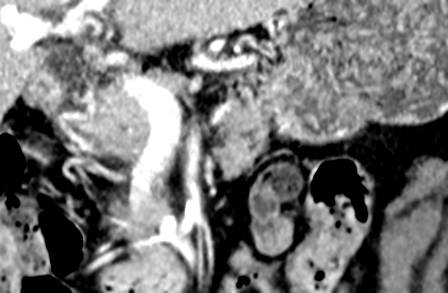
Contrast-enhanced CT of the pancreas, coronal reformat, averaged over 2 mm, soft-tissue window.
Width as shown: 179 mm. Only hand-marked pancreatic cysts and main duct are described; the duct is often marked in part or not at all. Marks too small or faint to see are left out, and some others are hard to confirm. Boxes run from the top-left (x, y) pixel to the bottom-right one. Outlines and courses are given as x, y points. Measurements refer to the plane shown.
{"cysts": "No pancreatic cyst is seen on this plane.", "main duct": "The main pancreatic duct meets this plane in two places, about 3 mm wide.", "position": "First duct segment: (123, 127). Position of the second duct segment: (250, 134).", "impression": "Main duct up to about 3 mm wide where seen."}